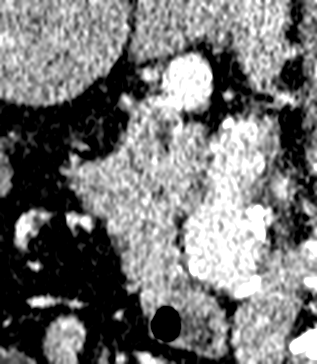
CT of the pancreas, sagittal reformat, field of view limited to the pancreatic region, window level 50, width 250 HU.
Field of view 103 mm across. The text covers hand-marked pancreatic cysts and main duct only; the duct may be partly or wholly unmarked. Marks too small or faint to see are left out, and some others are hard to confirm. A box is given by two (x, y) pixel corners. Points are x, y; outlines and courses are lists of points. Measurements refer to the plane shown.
- Cysts: There is a pancreatic cystic lesion, measuring about 5 mm on this plane.
- Measurements: The distance from it to the main pancreatic duct is about 8 mm.
- Main duct: The main duct crosses this plane, about 3 mm wide.
- Position: Position of the cyst: (139, 169). Position of the main duct: (160, 193).
- Impression: Cystic lesion in the pancreas. Main pancreatic duct up to about 3 mm in this view.